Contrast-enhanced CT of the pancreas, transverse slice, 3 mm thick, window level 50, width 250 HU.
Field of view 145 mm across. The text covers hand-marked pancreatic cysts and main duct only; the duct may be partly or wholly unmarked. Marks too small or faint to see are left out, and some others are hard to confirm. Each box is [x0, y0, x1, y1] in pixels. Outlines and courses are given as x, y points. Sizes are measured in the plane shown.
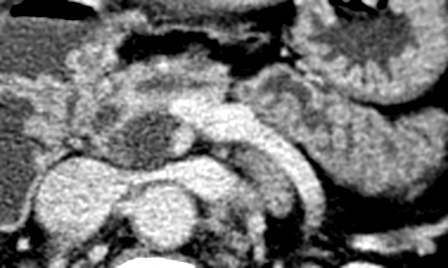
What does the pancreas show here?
Two pancreatic cystic lesions are seen on this slice. They are listed from left to right on the picture. The first measures about 19 x 17 mm. The second measures about 8 by 6 mm. The first measures about 10 HU, against about 85 HU in the tissue around it. The distance from the second to the main pancreatic duct is about 3 mm. A 25 mm stretch of the main pancreatic duct lies in the plane, about 4 mm wide. Position of the first cyst: [118, 111, 172, 165]. Second cyst: [188, 49, 205, 70]. Course of the main duct: 140,86 167,84 202,84.